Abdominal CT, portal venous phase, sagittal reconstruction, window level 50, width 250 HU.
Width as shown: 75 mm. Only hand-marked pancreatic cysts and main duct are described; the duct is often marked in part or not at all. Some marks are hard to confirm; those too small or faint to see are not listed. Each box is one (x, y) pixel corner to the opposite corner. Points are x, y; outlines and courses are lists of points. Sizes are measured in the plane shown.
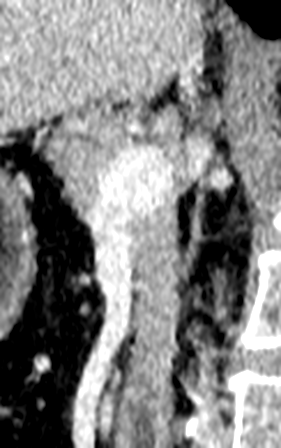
There is a pancreatic cyst, measuring about 3 mm on this plane. Position of the cyst: (84, 137).